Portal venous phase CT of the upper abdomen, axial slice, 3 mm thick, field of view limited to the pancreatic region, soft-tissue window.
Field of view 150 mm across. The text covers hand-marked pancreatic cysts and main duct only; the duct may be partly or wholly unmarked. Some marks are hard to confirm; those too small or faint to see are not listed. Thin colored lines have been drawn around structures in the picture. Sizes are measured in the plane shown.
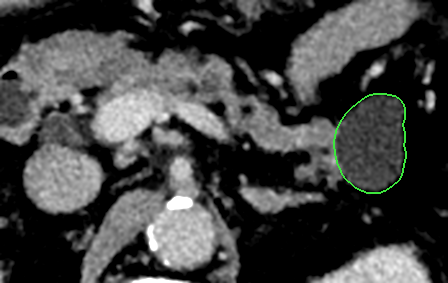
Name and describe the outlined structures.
The structure outlined in green is a cystic lesion of the pancreas. There is a pancreatic cystic lesion, measuring about 33 x 24 mm on this slice. It measures about 0 HU.